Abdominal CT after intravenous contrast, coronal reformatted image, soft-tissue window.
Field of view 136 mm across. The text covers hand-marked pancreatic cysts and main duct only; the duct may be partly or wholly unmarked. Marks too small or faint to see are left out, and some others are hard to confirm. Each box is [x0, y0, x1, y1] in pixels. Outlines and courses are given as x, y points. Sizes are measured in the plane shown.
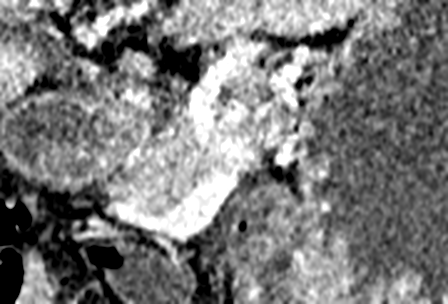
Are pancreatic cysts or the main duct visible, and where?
This plane shows a cystic lesion in the pancreas, about 4 mm. The main duct crosses this plane, about 2 mm wide. Cyst at (170, 161). Main duct: (266, 118).